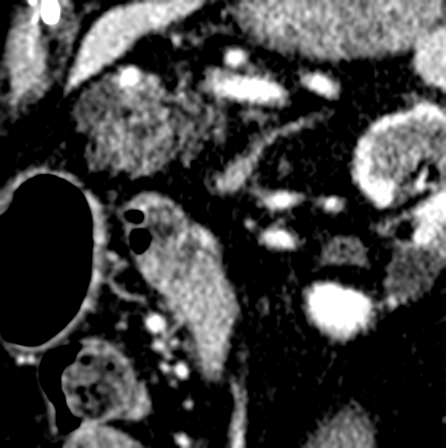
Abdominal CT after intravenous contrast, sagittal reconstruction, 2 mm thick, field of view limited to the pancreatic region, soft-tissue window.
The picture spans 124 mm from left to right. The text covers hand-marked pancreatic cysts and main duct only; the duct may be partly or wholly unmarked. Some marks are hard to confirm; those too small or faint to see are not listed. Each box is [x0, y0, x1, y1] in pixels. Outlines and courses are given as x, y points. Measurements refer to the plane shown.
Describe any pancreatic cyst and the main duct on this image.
There is a pancreatic cyst, measuring about 1.5 x 1.0 cm on this plane. It measures about 0 HU. Cyst at [75, 78, 121, 126].